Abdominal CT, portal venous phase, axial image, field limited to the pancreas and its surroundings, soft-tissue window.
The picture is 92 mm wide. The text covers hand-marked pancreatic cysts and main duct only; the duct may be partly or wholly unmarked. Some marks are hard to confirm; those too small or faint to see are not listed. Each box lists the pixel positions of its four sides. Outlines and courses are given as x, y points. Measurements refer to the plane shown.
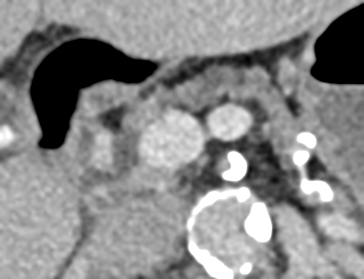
FINDINGS: Pancreatic cystic lesion, about 5 mm in this plane. The distance from it to the main pancreatic duct is about 10 mm. The main pancreatic duct is cut across, about 3 mm in caliber. Cyst at left=203, top=70, right=222, bottom=87. Main duct at (162, 103).
Conclusion: Pancreatic cystic lesion. Main pancreatic duct up to about 3 mm in this view.